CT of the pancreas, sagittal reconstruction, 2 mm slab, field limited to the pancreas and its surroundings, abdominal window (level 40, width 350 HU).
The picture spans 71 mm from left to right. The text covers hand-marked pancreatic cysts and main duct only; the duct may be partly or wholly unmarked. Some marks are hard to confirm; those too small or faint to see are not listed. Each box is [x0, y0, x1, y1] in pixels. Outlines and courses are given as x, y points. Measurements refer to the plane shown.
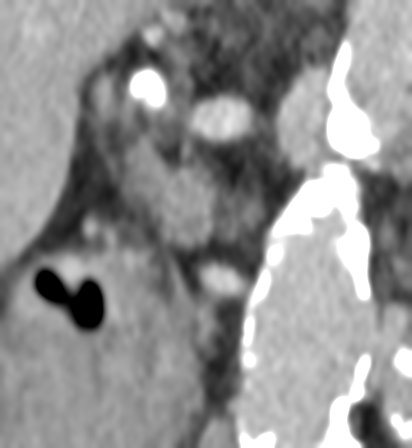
Findings: A cystic lesion is seen in the pancreas; it measures about 7 by 6 mm here. Cyst: [214, 206, 252, 245].
Conclusion: Pancreatic cystic lesion.